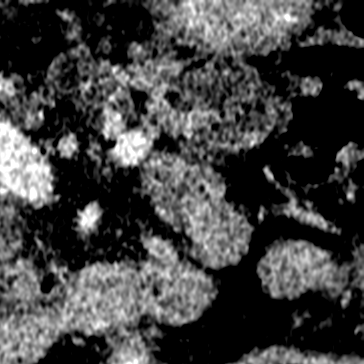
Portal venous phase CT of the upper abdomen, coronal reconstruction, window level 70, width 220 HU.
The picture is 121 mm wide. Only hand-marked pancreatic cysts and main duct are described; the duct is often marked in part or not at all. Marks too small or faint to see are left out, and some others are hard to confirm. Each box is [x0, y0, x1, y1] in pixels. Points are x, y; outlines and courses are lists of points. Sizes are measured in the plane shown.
Findings: Two pancreatic cystic lesions are seen on this plane. From left to right on the picture: The first is about 22 x 17 mm. The second measures about 3.8 x 2.9 cm. The first measures about -5 HU. The attenuation of the second is about 15 HU. Outline of the first cyst: 73,51 99,58 96,63 96,69 100,74 110,76 103,77 95,83 85,81 78,86 77,89 80,92 97,94 97,97 84,104 80,104 72,100 75,92 72,87 56,82 45,70 48,64 57,54. Position of the second cyst: [166, 52, 278, 148].
Conclusion: Two pancreatic cysts in this view.